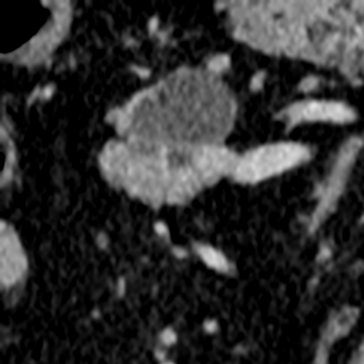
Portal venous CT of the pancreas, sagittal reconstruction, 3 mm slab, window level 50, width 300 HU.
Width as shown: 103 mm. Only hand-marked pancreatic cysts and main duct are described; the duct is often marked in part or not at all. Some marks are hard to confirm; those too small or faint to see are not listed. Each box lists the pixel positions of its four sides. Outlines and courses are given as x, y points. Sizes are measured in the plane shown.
Pancreatic cystic lesion, about 3.3 x 2.3 cm in this plane. It measures about 10 HU. Cyst at left=129, top=71, right=235, bottom=166.